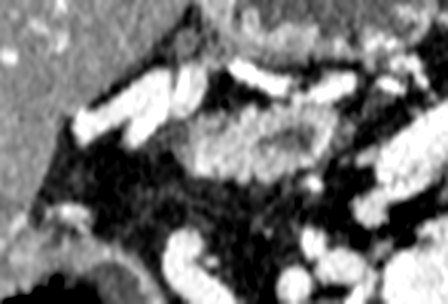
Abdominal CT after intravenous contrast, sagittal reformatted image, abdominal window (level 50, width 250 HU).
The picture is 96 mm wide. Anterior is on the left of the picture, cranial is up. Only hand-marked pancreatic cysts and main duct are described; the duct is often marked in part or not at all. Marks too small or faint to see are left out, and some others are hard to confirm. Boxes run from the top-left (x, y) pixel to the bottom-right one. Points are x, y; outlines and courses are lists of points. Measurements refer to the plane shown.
This plane does not pass through a cyst. The main pancreatic duct is cut across, about 5 mm in diameter. Main duct at (293, 136).